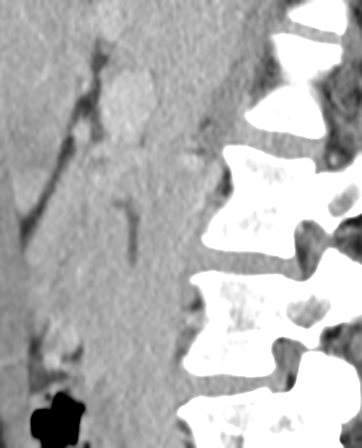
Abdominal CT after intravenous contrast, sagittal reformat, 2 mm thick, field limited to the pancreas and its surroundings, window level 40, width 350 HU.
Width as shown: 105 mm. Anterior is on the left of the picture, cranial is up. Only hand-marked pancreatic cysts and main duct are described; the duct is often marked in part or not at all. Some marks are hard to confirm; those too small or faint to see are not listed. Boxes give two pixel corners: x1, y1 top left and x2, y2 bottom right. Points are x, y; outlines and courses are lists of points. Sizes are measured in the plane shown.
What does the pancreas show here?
The main duct crosses this plane, about 2 mm in caliber. Main duct at (117, 203).